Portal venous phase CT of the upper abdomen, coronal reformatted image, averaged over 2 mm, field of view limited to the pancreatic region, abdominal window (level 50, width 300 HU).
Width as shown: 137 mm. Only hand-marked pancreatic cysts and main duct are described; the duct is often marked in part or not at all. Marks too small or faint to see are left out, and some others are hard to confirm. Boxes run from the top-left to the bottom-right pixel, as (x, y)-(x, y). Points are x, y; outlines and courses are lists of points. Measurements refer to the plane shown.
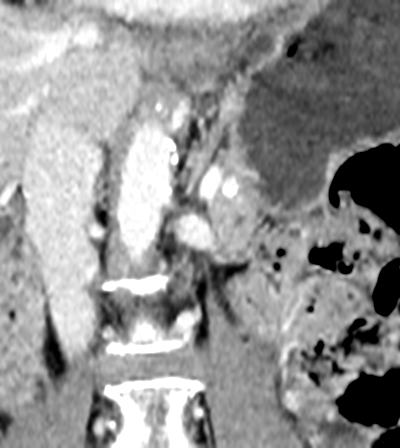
This plane does not pass through a cyst. The main duct crosses this plane, about 2 mm in caliber. Main duct at (239, 220).